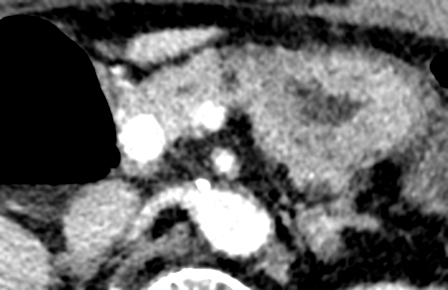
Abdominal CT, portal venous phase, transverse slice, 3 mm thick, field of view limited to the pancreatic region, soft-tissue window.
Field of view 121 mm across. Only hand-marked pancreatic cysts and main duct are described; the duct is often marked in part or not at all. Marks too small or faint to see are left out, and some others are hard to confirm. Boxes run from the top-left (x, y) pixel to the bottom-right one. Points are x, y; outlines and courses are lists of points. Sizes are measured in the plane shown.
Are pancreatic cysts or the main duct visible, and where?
A cystic lesion is seen in the pancreas; it measures about 9 by 7 mm here. It measures about 15 HU. The main duct crosses this plane, about 2 mm in caliber. Cyst at (305, 181) to (337, 207). Main duct: (186, 88).